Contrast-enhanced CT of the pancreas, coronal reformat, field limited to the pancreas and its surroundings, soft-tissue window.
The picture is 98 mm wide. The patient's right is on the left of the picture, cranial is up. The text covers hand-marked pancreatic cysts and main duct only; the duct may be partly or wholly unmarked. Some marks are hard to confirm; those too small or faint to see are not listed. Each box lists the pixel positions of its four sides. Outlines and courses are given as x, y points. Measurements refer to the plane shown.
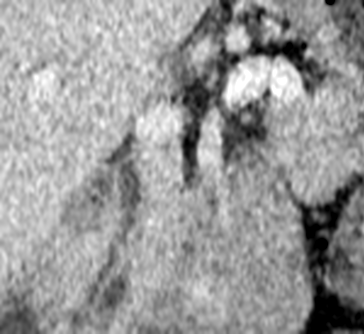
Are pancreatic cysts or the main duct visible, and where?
Pancreatic cystic lesion, about 13 by 9 mm in this plane. The edge of the cyst runs through (119, 275) (125, 277) (127, 291) (122, 297) (116, 313) (112, 317) (108, 317) (89, 308) (85, 301) (86, 294) (103, 291) (109, 282).